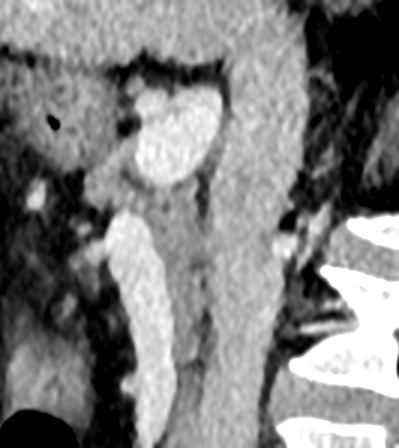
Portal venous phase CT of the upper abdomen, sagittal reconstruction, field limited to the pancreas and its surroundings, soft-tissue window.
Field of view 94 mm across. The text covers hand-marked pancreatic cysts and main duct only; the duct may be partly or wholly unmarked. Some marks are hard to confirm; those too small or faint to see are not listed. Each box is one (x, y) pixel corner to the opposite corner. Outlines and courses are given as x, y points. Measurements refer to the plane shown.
The main pancreatic duct is cut across, about 3 mm in diameter. Position of the main duct: (124, 173).